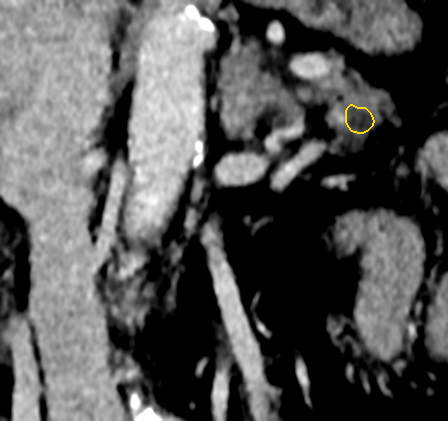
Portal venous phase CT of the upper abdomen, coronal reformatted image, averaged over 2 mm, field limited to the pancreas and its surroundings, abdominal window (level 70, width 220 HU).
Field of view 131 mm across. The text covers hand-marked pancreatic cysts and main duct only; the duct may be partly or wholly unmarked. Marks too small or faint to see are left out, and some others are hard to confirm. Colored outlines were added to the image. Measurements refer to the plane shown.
The structure outlined in yellow is a cystic lesion of the pancreas. A cyst is seen in the pancreas; it measures about 9 x 7 mm here. Its attenuation is about 5 HU.